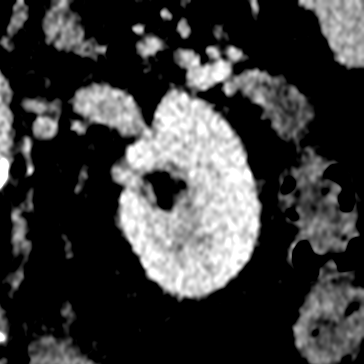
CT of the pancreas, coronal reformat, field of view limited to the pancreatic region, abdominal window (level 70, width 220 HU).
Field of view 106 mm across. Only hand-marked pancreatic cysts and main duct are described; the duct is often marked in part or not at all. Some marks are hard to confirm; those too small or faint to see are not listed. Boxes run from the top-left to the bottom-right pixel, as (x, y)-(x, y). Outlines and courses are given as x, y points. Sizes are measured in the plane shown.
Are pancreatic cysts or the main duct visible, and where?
A cyst is seen in the pancreas; it measures about 18 by 12 mm here. It measures about 15 HU. Outline of the cyst: (266, 85) (283, 86) (294, 98) (314, 106) (311, 117) (303, 122) (305, 132) (298, 139) (287, 140) (279, 135) (281, 127) (270, 104) (269, 95) (265, 88).